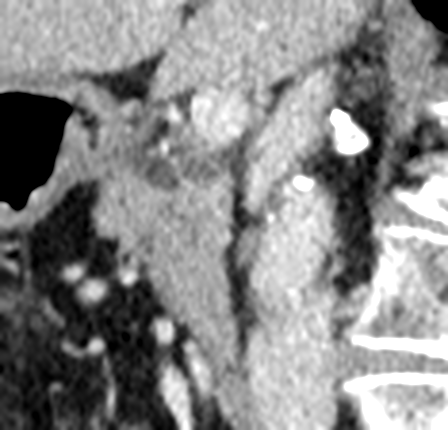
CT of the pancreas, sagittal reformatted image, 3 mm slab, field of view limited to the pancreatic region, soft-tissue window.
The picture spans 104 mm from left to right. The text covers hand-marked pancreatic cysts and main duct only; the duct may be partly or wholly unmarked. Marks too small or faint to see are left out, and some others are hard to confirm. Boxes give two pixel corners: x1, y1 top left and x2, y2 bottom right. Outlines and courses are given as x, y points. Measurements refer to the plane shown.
A cyst is seen in the pancreas; it measures about 14 by 7 mm here. It measures about 10 HU, against about 70 HU in the tissue around it. The main pancreatic duct meets this plane in two places, about 3 mm wide. Outline of the cyst: 138,143 142,143 149,151 160,156 167,168 174,173 177,183 173,189 165,191 139,175 128,153 129,147. Position of the first duct segment: (169, 209). Position of the second duct segment: (187, 224).